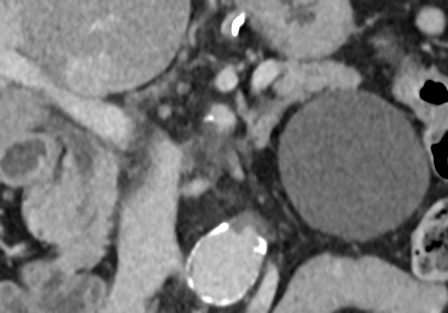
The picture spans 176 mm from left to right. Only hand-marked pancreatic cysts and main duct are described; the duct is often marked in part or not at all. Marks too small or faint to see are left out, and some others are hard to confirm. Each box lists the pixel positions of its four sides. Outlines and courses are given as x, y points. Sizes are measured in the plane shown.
Portal venous phase CT of the upper abdomen, coronal reformat, 2 mm slab, soft-tissue window.
- Main duct: The main pancreatic duct meets this plane in two places, about 3 mm in diameter.
- Position: The first duct segment runs through (85, 229) (93, 216). Second duct segment at (311, 72).
- Impression: Main pancreatic duct up to about 3 mm in this view.